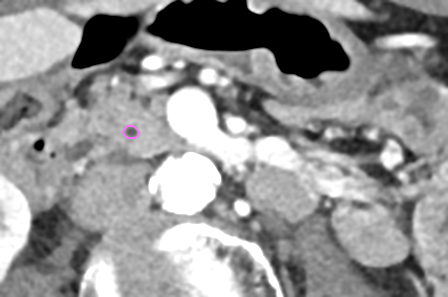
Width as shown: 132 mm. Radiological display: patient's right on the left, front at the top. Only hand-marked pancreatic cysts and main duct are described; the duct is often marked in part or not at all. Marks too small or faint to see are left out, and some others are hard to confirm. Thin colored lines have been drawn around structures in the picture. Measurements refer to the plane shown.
Abdominal CT after intravenous contrast, axial image, averaged over 3 mm, window level 40, width 350 HU.
Findings: The pink outline marks the main pancreatic duct. No pancreatic cyst is seen on this slice. The main pancreatic duct is cut across, about 4 mm in diameter.
Summary: Main pancreatic duct up to about 4 mm in this view.